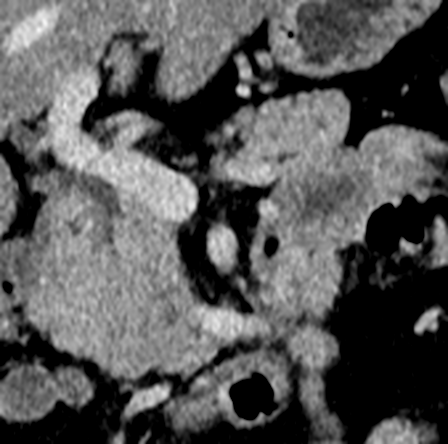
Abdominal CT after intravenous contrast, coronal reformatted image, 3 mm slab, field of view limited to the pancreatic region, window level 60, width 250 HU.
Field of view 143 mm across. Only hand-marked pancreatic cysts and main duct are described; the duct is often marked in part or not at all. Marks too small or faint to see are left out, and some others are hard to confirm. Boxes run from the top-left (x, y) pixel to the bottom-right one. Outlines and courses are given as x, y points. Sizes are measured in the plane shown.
Findings: The main duct crosses this plane, about 2 mm in diameter. Main duct: (319, 123).
Conclusion: Main duct up to about 2 mm wide where seen.